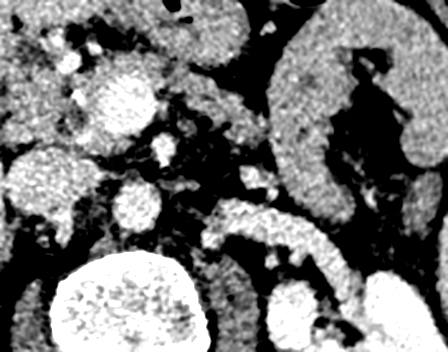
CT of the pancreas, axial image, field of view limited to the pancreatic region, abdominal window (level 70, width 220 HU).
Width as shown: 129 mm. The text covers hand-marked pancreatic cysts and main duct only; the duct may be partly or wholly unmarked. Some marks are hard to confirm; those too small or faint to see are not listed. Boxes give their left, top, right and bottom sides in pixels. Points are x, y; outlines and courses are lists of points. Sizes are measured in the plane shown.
{"cysts": "There is a pancreatic cyst, measuring about 5 mm on this slice.", "main duct": "The main pancreatic duct is cut across, about 2 mm in caliber.", "position": "Position of the cyst: (167, 69). Main duct at (204, 97).", "impression": "Pancreatic cyst, up to 5 mm. Main pancreatic duct up to about 2 mm in this view."}